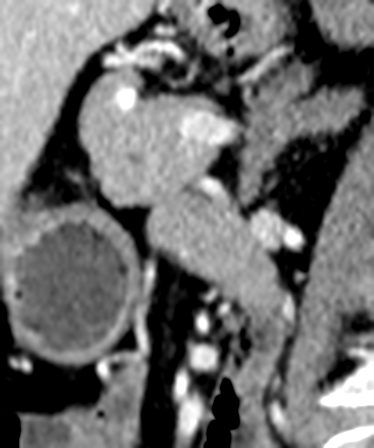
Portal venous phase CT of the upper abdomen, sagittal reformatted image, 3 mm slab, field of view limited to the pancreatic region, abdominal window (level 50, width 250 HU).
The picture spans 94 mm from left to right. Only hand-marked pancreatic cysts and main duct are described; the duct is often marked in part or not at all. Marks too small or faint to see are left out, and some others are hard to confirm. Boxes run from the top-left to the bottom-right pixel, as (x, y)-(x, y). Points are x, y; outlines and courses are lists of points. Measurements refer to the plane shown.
On this image: The main duct crosses this plane, about 3 mm in diameter. Main duct: (135, 157).
Impression: Main pancreatic duct up to about 3 mm in this view.